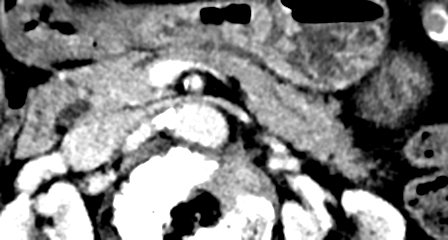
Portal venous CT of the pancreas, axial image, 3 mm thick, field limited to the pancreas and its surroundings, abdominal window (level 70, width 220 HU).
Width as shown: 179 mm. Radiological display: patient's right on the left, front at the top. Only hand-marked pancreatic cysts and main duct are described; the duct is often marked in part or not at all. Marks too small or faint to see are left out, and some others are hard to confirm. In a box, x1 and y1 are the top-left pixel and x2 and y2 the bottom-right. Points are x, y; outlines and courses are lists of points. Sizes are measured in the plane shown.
On this image: The main duct is cut in three separate segments on this slice, about 3 mm in diameter. The first duct segment runs through 137,65 155,56. Course of the second duct segment: 272,90 280,101. Position of the third duct segment: (293, 110).
Conclusion: Main pancreatic duct up to about 3 mm in this view.